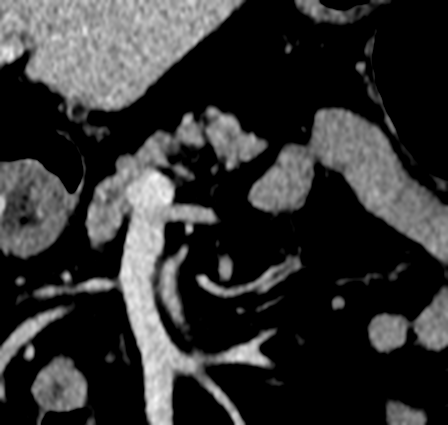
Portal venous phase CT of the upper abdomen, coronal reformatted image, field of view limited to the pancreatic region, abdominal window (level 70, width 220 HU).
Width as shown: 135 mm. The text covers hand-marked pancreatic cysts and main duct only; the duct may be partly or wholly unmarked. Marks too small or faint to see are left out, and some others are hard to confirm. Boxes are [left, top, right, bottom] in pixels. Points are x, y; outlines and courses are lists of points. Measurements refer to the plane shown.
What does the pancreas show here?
The main pancreatic duct meets this plane in two places, about 3 mm in caliber. First duct segment at (112, 196). Position of the second duct segment: (229, 136).